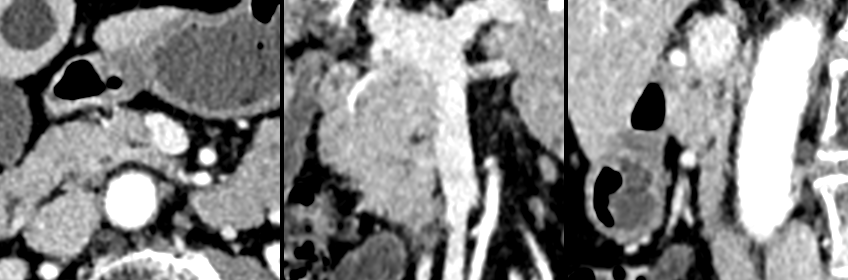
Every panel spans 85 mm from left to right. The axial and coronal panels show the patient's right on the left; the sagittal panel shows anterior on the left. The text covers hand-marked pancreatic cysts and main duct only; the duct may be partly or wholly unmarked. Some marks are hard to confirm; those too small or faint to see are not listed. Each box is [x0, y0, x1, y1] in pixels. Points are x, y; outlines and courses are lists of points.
CT of the pancreas, axial, coronal and sagittal images through one lesion, left to right, abdominal window (level 50, width 250 HU).
On this image: The three planes cross in a pancreatic cystic lesion. On these planes it measures about 4 mm transverse, 3 mm anteroposterior and 4 mm craniocaudal. The main pancreatic duct is visible on the sagittal panel, about 3 mm in diameter. Cyst on the axial panel at (133, 144). Cyst on the coronal panel: (415, 138). Cyst on the sagittal panel: (711, 142).
Impression: 4 mm cystic lesion in the pancreas.